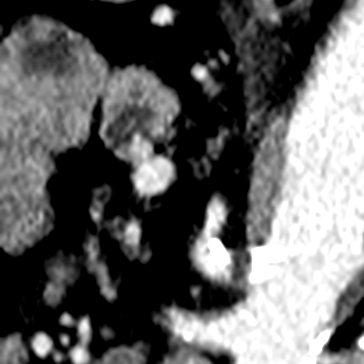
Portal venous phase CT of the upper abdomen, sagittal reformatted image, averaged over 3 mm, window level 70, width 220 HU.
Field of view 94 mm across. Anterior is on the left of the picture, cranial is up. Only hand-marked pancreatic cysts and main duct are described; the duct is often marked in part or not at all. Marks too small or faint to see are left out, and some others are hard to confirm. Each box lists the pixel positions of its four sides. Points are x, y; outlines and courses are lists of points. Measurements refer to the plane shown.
A cyst is seen in the pancreas; it measures about 14 by 9 mm here. Its attenuation is about 20 HU. The main duct crosses this plane, about 2 mm in diameter. Position of the cyst: left=106, top=101, right=153, bottom=146. Position of the main duct: (138, 94).